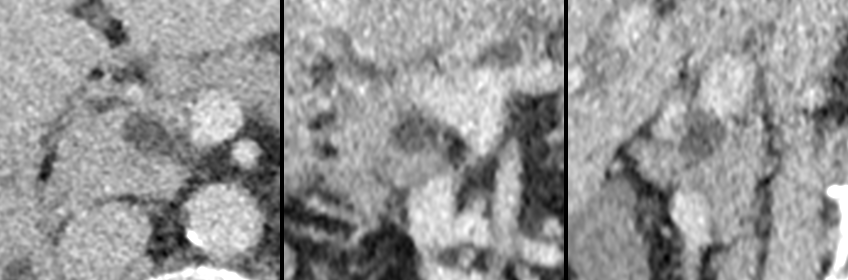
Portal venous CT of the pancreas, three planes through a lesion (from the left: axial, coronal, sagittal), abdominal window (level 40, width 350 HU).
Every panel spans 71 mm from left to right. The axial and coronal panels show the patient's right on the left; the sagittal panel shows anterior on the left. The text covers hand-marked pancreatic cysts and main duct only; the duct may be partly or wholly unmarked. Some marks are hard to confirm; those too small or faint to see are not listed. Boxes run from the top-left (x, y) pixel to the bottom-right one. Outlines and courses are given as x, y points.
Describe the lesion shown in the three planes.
The three planes cross in a pancreatic cystic lesion. Dimensions on these planes: 15 (transverse) x 12 (AP) x 12 (craniocaudal) mm. It measures about 10 HU. Outline of the cyst on the axial panel: 136,111 152,112 161,117 175,144 176,152 173,156 144,155 120,135 119,129 125,119 129,114. The edge of the cyst on the coronal panel runs through 411,108 425,120 438,123 440,128 437,140 432,146 399,150 389,142 388,131 397,123 400,116. The edge of the cyst on the sagittal panel runs through 689,110 699,112 707,119 719,122 725,129 720,146 709,155 687,155 678,150 679,139 686,130 686,113.